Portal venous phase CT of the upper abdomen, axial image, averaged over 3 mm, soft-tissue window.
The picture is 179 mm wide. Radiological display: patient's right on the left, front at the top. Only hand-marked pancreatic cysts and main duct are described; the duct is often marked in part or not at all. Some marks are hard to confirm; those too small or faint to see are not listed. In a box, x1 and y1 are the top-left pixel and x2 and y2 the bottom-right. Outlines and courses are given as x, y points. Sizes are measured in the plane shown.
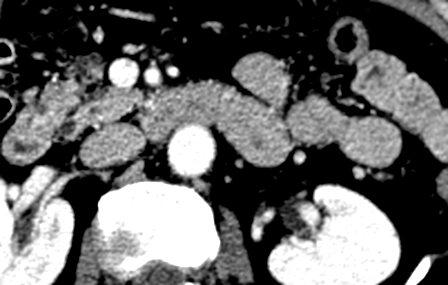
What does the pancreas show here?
No pancreatic cyst is seen on this slice. The main pancreatic duct is cut across, about 3 mm wide. Main duct: (93, 110).